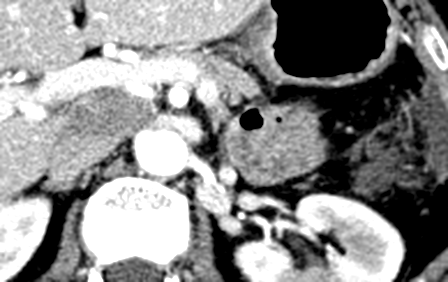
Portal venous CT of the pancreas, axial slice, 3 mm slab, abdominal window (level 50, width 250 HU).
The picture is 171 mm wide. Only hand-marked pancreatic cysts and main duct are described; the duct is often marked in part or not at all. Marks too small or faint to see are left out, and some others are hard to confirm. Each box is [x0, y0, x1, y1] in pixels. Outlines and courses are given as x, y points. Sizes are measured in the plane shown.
FINDINGS: No pancreatic cyst is seen on this slice. The main duct crosses this plane, about 2 mm wide. Position of the main duct: (208, 64).
IMPRESSION: Main pancreatic duct up to about 2 mm in this view.